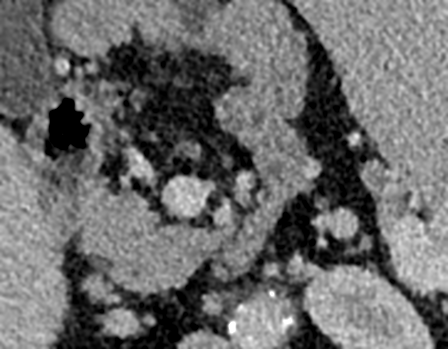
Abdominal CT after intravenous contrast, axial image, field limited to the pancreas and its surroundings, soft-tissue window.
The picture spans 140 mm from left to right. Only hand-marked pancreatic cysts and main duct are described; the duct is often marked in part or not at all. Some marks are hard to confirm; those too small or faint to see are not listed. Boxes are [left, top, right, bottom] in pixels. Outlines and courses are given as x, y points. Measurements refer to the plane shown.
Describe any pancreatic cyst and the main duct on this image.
This slice shows a cystic lesion in the pancreas, about 3 mm. Position of the cyst: (136, 273).